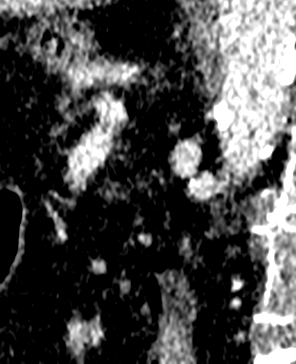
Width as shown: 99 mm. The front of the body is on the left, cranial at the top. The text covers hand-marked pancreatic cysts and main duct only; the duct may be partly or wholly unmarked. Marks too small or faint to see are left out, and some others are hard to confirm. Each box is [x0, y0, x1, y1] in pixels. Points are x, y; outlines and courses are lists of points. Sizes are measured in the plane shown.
Contrast-enhanced CT of the pancreas, sagittal reconstruction, field limited to the pancreas and its surroundings, abdominal window (level 60, width 250 HU).
{"cysts": "This plane shows a cystic lesion in the pancreas, about 10 x 7 mm.", "position": "Outline of the cyst: 107,182 118,182 121,185 121,188 127,191 128,194 117,201 106,201 105,194 101,192 100,189.", "impression": "Cystic lesion in the pancreas."}